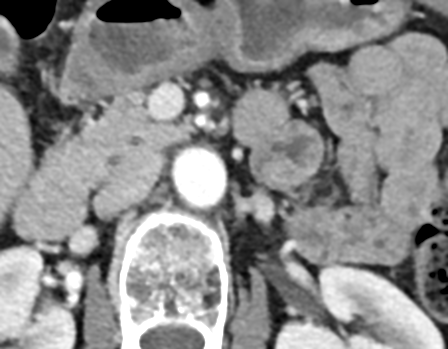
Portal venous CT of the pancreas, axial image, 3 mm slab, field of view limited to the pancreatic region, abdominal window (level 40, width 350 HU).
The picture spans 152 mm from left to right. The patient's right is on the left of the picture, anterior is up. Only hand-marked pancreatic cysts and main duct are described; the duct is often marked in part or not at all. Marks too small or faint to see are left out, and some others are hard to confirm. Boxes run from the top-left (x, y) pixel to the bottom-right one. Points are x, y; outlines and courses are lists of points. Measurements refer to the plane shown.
This slice does not pass through a cyst. The main pancreatic duct is cut across, about 3 mm in diameter. Main duct at (135, 140).